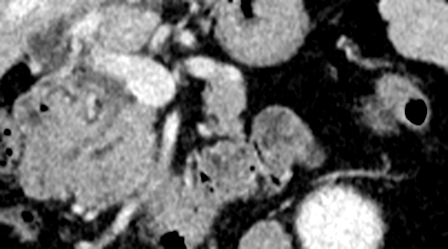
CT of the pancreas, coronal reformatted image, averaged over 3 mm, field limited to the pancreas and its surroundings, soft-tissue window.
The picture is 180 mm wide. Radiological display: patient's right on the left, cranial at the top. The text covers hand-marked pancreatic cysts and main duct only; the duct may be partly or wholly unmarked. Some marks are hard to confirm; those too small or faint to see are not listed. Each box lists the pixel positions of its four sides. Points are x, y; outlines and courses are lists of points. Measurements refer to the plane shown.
This plane does not pass through a cyst. The main duct can be followed for about 15 mm on this plane, about 4 mm in caliber. Course of the main duct: (92, 157) (103, 151) (120, 139).